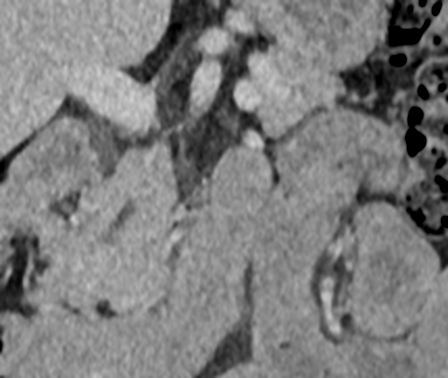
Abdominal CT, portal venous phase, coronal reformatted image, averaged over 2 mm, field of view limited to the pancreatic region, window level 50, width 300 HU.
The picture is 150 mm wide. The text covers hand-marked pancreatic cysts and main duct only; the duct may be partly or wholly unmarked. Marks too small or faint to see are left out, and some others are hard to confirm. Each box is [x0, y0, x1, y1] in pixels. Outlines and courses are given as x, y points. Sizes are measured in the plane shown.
This plane does not pass through a cyst. The main pancreatic duct meets this plane in two places, 2 to 4 mm in diameter. Course of the first duct segment: 105,236 116,223 131,203. Second duct segment: (303, 89).